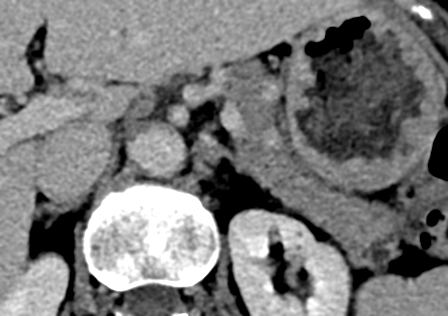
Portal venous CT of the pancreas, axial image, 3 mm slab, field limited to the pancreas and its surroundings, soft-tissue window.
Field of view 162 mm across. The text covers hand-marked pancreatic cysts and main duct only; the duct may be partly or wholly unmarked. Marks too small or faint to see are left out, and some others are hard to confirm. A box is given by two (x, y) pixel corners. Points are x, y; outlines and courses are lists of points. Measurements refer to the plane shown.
This slice shows a cyst in the pancreas, about 11 by 10 mm. Its attenuation is about 5 HU. Cyst at (361, 240)-(389, 265).